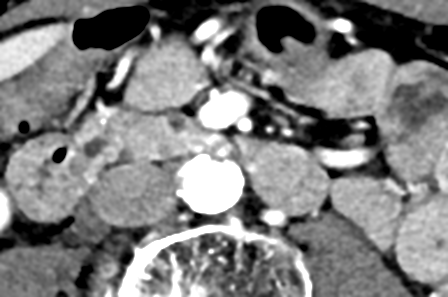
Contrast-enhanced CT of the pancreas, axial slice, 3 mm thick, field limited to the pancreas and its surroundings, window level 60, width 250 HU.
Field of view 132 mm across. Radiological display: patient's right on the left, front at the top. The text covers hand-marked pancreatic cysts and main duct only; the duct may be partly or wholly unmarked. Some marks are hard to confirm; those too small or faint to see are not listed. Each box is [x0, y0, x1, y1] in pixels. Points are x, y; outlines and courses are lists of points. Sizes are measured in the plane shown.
Description: The main pancreatic duct is cut across, about 5 mm in diameter. Main duct at (92, 148).
IMPRESSION: Main pancreatic duct up to about 5 mm in this view.